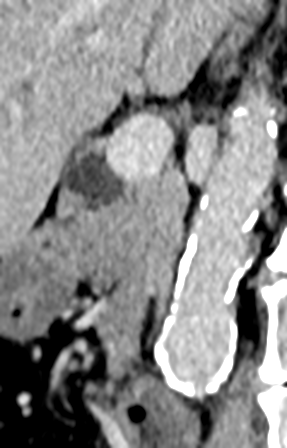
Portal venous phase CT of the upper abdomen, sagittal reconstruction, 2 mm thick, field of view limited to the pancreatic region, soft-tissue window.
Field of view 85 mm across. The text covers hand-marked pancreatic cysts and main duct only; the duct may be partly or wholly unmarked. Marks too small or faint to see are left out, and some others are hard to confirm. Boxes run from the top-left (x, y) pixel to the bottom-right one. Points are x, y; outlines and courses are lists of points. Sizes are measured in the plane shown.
- Cysts: There is a pancreatic cyst, measuring about 1.8 x 1.5 cm on this plane.
- Measurements: Its attenuation is about 10 HU; the surrounding tissue measures about 75 HU.
- Main duct: The main pancreatic duct is cut across, about 2 mm wide.
- Position: Position of the cyst: (63, 152) to (123, 200). Main duct: (94, 207).
- Impression: Pancreatic cyst, up to 18 mm. Main pancreatic duct up to about 2 mm in this view.